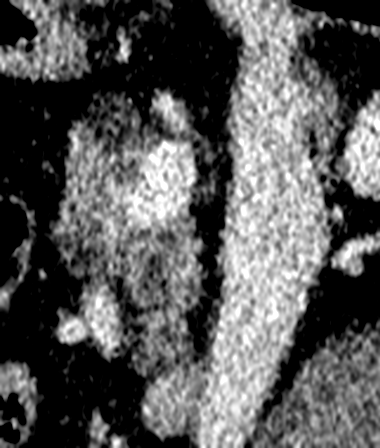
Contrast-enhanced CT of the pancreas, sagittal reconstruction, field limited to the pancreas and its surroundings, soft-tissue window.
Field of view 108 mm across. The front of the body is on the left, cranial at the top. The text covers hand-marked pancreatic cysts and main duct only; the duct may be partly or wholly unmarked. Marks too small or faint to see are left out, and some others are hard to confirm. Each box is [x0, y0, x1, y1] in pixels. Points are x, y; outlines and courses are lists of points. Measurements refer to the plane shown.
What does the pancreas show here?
There are four pancreatic cysts in view. From left to right on the picture: The first measures about 16 by 12 mm. The second measures about 19 by 14 mm. The third is about 10 x 7 mm. The fourth is about 4 mm. The second measures about 5 HU. Outline of the first cyst: 96,223 100,225 100,231 93,235 85,231 81,235 81,238 86,246 94,246 101,251 99,257 107,262 108,268 105,271 100,271 93,267 72,271 66,263 70,256 69,252 56,244 66,236 74,236 78,225 88,230. The edge of the second cyst runs through 110,92 119,93 130,103 128,115 137,135 129,140 119,153 107,156 101,153 100,145 92,138 89,126 89,112 101,96. The edge of the third cyst runs through 153,253 159,254 162,258 162,272 166,281 161,288 153,286 146,287 142,280 149,256. Fourth cyst at (168, 238).